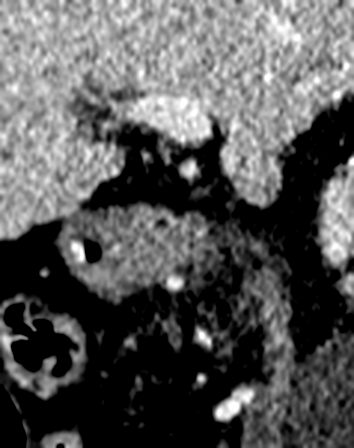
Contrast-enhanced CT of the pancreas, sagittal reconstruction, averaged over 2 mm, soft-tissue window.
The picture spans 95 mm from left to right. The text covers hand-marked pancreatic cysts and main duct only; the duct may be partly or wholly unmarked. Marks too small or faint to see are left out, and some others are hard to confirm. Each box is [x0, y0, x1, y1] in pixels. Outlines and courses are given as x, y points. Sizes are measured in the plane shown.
Description: Pancreatic cyst, about 9 x 7 mm in this plane. Outline of the cyst: 230,220 233,220 245,233 240,242 247,248 231,252 224,249 217,241.
IMPRESSION: Cyst in the pancreas.